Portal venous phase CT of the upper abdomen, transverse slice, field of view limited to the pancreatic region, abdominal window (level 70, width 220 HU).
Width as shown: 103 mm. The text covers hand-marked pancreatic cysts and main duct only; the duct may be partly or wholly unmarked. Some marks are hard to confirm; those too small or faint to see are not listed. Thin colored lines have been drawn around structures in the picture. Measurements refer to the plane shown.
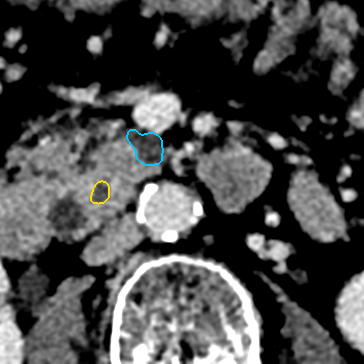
The structure outlined in blue is a cystic lesion of the pancreas. The structure outlined in yellow is the main pancreatic duct. Pancreatic cystic lesion, about 12 x 8 mm in this plane. Its attenuation is about 20 HU. The main pancreatic duct is cut across, about 4 mm wide.